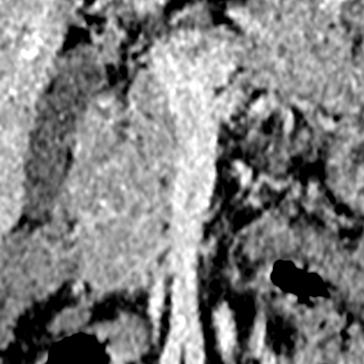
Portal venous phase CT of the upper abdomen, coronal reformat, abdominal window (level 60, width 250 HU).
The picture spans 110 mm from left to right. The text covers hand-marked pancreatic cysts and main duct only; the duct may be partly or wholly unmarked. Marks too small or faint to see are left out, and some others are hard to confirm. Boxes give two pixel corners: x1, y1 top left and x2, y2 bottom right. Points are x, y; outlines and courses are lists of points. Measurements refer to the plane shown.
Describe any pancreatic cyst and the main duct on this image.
There is a pancreatic cyst, measuring about 4 mm on this plane. The distance from it to the main pancreatic duct is about 8 mm. The main pancreatic duct is cut across, about 2 mm in caliber. Cyst at (139, 139). Main duct at (166, 120).